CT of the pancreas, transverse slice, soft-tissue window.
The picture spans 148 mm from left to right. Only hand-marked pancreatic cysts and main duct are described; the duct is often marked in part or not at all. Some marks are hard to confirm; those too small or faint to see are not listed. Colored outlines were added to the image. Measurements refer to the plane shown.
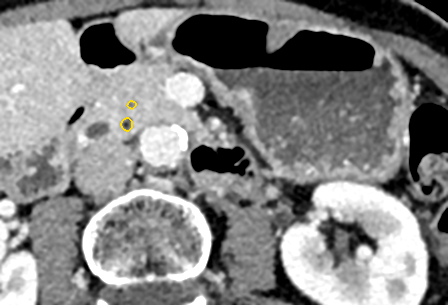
Description: The yellow outline marks the main pancreatic duct. No pancreatic cyst is seen on this slice. The main duct is cut in two separate segments on this slice, about 4 mm in diameter.
IMPRESSION: Main duct up to about 4 mm wide where seen.